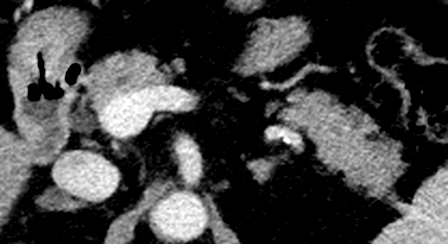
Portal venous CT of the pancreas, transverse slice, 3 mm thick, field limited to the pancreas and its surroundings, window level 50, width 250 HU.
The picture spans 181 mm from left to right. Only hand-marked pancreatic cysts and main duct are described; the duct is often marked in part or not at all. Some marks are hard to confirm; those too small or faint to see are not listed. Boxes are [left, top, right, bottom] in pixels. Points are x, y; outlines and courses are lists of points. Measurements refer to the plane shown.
No pancreatic cyst is seen on this slice. The main pancreatic duct is cut across, about 3 mm in caliber. Main duct at (121, 80).